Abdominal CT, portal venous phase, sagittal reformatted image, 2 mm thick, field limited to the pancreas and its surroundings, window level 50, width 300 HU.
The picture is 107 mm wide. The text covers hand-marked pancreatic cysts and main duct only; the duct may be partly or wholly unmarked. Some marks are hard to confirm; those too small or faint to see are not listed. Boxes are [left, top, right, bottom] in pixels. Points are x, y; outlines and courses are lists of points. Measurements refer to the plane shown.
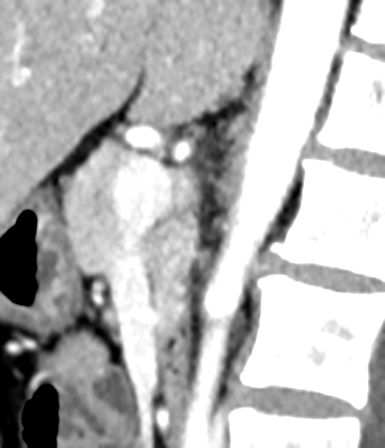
This plane does not pass through a cyst. The main pancreatic duct is cut across, about 3 mm in diameter. Position of the main duct: (97, 194).